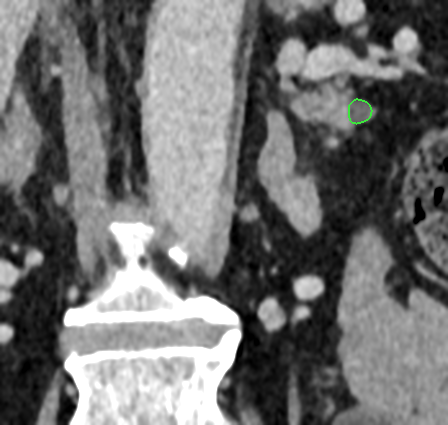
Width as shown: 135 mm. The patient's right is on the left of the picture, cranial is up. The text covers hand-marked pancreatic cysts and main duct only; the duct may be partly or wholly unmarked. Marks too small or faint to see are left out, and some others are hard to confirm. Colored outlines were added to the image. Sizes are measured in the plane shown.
Portal venous CT of the pancreas, coronal reformat, abdominal window (level 40, width 350 HU).
On this image: The green outline marks a pancreatic cyst. Pancreatic cystic lesion, about 7 mm in this plane. It measures about 15 HU.
Conclusion: Cystic lesion in the pancreas.